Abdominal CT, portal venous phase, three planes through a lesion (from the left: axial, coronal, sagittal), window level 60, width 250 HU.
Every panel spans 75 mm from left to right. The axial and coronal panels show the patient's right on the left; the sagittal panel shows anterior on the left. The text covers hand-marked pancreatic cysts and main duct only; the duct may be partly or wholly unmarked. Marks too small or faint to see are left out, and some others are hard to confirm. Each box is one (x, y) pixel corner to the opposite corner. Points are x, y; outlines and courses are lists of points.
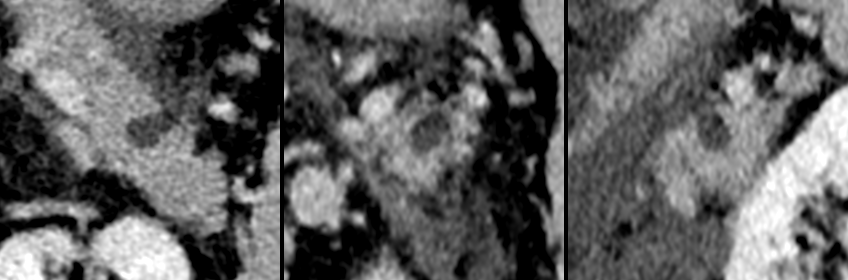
On this image: The three planes cross in a pancreatic cyst. On these planes it measures about 12 mm transverse, 9 mm anteroposterior and 13 mm craniocaudal. It measures about 0 HU, against about 75 HU in the tissue around it. The edge of the cyst on the axial panel runs through 150,114 160,114 167,124 167,129 153,145 145,147 133,145 125,137 127,124 134,118. The edge of the cyst on the coronal panel runs through 436,109 440,109 447,116 450,130 437,144 432,146 423,155 420,155 408,143 409,131 418,120 428,116. The edge of the cyst on the sagittal panel runs through 700,114 707,116 717,115 722,119 729,131 729,140 724,148 710,149 705,146 697,132 697,120.
IMPRESSION: 13 mm cyst in the pancreas.